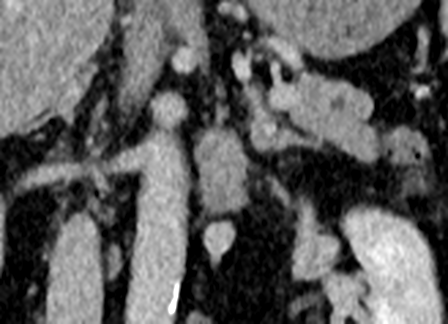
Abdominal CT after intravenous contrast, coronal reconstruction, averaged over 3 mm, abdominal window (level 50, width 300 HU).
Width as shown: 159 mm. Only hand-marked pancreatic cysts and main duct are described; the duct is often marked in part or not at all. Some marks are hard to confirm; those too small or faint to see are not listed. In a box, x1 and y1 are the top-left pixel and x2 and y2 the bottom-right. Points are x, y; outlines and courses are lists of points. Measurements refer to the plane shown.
FINDINGS: A cyst is seen in the pancreas; it measures about 6 x 5 mm here. Position of the cyst: x1=330 y1=96 x2=344 y2=110.
IMPRESSION: Cyst in the pancreas.